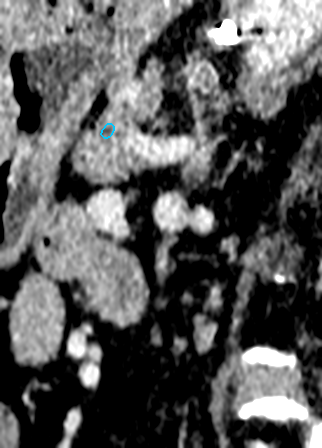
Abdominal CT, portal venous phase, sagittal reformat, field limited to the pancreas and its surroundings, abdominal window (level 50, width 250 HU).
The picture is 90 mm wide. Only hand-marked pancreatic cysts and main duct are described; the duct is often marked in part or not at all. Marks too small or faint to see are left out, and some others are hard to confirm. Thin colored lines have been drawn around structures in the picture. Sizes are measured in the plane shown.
Description: The blue outline marks the main pancreatic duct. No pancreatic cyst is seen on this plane. The main pancreatic duct is cut across, about 3 mm in caliber.
Impression: Main pancreatic duct up to about 3 mm in this view.